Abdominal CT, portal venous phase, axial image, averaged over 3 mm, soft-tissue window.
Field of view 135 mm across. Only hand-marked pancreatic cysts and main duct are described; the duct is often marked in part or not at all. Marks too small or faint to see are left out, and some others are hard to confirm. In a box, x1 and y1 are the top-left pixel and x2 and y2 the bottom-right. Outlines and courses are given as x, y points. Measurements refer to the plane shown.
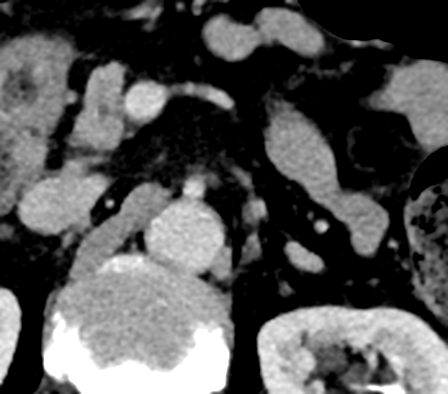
{"main duct": "The main pancreatic duct is cut across, about 3 mm wide.", "position": "Main duct at (102, 109).", "impression": "Main duct up to about 3 mm wide where seen."}